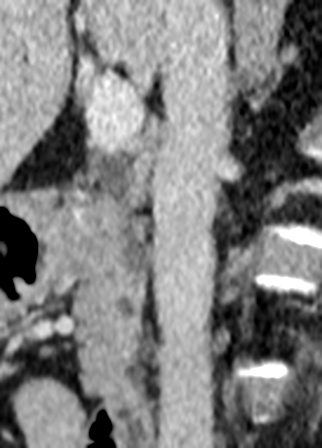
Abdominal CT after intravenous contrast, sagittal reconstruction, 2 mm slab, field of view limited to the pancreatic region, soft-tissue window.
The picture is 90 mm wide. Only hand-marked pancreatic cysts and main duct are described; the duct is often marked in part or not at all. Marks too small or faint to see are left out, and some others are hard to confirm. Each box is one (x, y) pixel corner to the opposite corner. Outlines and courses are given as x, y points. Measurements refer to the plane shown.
FINDINGS: This plane does not pass through a cyst. The main pancreatic duct is cut across, about 4 mm in caliber. Position of the main duct: (124, 305).
Summary: Main duct up to about 4 mm wide where seen.